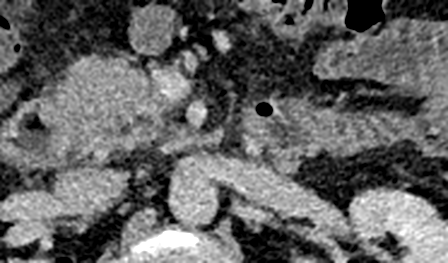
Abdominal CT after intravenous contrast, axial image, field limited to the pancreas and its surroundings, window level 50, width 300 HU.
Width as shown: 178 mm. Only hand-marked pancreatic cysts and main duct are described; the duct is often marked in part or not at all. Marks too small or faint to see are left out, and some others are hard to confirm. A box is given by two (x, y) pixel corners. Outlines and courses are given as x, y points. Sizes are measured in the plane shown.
FINDINGS: Two pancreatic cysts are seen on this slice. From left to right on the picture: The first is about 4 mm. The second measures about 6 x 4 mm. Position of the first cyst: (125, 130). Second cyst at (138, 116)-(152, 124).
Impression: Two pancreatic cysts in this view.